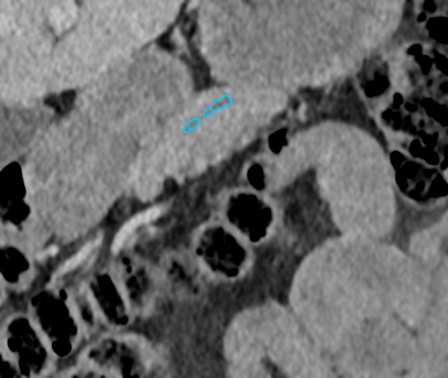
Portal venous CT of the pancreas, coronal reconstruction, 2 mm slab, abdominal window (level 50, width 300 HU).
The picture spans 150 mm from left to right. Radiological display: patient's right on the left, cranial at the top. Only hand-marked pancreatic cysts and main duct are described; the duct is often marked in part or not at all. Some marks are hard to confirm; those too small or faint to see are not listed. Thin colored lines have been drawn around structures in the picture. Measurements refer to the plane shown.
- Outlines: The blue outline marks the main pancreatic duct.
- Cysts: This plane does not pass through a cyst.
- Main duct: The main pancreatic duct meets this plane in two places, about 2 mm in diameter.
- Impression: Main pancreatic duct up to about 2 mm in this view.